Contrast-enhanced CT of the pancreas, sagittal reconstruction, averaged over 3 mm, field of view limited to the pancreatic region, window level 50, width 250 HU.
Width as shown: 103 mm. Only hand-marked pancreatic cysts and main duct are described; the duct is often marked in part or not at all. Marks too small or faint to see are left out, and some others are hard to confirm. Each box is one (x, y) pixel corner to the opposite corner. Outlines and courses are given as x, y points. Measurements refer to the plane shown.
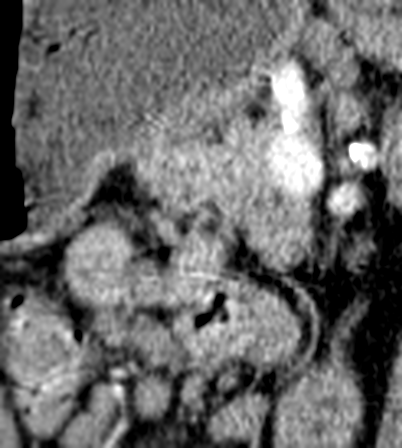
The main duct crosses this plane, about 2 mm in diameter. Main duct: (194, 167).